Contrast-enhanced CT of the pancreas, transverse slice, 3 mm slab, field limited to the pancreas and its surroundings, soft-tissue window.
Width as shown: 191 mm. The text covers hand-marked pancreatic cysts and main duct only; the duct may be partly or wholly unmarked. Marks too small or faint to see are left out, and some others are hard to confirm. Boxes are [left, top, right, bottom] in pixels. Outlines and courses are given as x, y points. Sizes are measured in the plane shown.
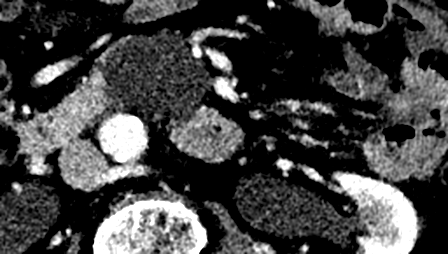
Findings: There is a pancreatic cyst, measuring about 4.8 x 4.0 cm on this slice. It measures about 5 HU. Position of the cyst: [100, 30, 211, 121].
IMPRESSION: 48 mm cyst in the pancreas.